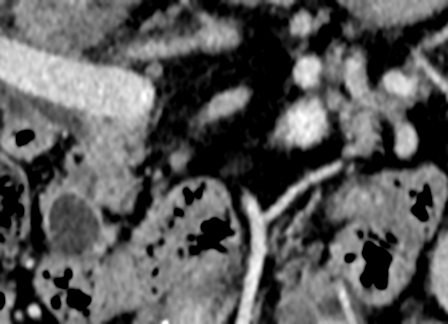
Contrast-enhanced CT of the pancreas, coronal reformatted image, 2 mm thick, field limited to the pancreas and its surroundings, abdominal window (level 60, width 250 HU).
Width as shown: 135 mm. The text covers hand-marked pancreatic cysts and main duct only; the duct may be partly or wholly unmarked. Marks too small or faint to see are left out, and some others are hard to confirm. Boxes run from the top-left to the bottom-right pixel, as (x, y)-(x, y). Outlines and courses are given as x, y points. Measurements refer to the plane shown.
Findings: Pancreatic cyst, about 19 by 15 mm in this plane. It measures about 5 HU. Outline of the cyst: (67, 194) (82, 199) (92, 210) (99, 226) (98, 237) (92, 248) (79, 256) (70, 255) (65, 257) (56, 252) (54, 250) (54, 241) (49, 227) (49, 211) (53, 202) (58, 197).
IMPRESSION: 19 mm cyst in the pancreas.